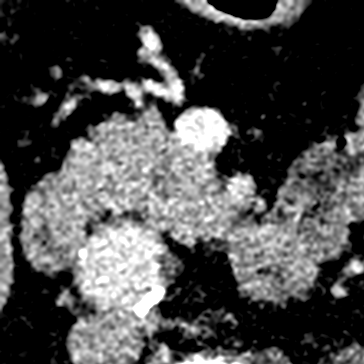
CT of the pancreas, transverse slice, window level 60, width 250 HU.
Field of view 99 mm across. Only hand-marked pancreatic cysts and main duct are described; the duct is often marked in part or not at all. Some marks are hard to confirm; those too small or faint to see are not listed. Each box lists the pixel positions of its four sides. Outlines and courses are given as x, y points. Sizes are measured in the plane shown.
Description: A cystic lesion is seen in the pancreas; it measures about 4 mm here. Position of the cyst: (157, 178).
Conclusion: Cystic lesion in the pancreas.